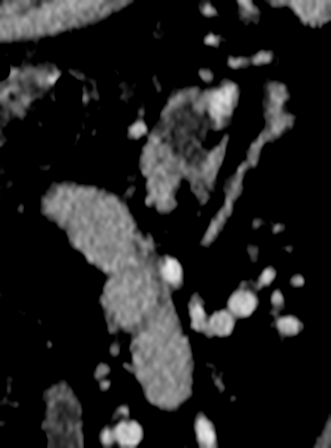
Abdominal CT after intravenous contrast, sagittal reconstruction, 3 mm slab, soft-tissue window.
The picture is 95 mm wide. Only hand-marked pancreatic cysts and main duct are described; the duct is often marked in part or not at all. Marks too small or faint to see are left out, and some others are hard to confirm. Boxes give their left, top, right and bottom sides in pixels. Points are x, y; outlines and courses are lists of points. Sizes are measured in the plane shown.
There is a pancreatic cyst, measuring about 20 by 15 mm on this plane. Its attenuation is about 0 HU. Cyst: left=154, top=99, right=207, bottom=168.